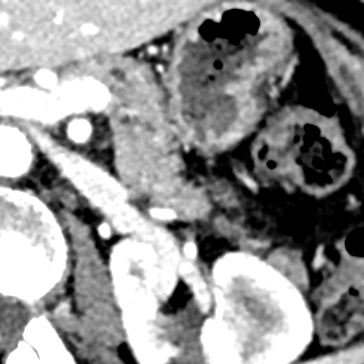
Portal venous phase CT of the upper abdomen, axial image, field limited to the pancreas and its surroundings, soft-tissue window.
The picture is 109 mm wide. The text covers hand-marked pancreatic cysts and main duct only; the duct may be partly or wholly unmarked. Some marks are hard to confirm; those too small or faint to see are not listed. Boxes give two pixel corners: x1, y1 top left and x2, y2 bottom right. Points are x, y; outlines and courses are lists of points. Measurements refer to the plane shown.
The main pancreatic duct is cut across, about 3 mm in diameter. Main duct at (117, 73).